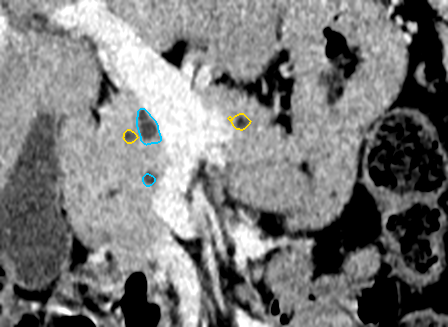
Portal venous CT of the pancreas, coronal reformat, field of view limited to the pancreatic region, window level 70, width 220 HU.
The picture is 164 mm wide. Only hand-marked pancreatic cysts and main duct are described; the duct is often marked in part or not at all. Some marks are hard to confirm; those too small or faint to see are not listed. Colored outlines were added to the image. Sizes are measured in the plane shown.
- Outlines: The blue outlines mark pancreatic cysts. The structure outlined in yellow is the main pancreatic duct.
- Cysts: Two pancreatic cystic lesions are seen on this plane. They are listed from left to right, the upper first where one lies above another. The first measures about 13 by 7 mm. The second measures about 4 mm.
- Measurements: The attenuation of the first is about 30 HU; the surrounding tissue measures about 130 HU.
- Main duct: The main duct is cut in two separate segments on this plane, about 4 mm wide.
- Impression: Two pancreatic cysts in this view. Main pancreatic duct up to about 4 mm in this view.